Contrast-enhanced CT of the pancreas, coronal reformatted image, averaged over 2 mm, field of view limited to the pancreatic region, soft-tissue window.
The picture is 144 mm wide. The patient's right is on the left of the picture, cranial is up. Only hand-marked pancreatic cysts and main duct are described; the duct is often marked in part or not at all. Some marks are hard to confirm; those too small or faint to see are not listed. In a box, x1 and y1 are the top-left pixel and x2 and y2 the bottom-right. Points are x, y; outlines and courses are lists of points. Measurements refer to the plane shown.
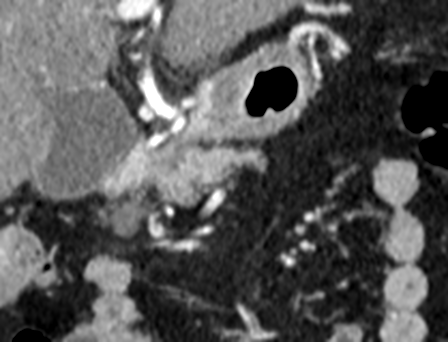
On this image: A cyst is seen in the pancreas; it measures about 11 by 8 mm here. Its attenuation is about 30 HU. The edge of the cyst runs through 118,206 124,208 138,219 137,230 128,238 119,235 111,221 114,209.
IMPRESSION: Pancreatic cyst, up to 11 mm.